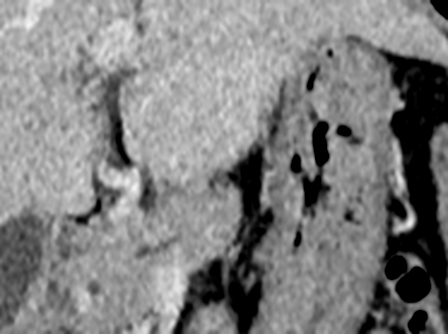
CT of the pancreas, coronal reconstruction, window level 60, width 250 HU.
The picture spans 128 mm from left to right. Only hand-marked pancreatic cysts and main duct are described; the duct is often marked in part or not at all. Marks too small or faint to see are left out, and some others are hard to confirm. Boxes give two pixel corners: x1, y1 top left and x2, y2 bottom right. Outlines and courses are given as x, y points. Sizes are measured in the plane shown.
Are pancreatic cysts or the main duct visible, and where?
This plane does not pass through a cyst. The main duct can be followed for about 15 mm on this plane, about 3 mm in caliber. Course of the main duct: 139,253 157,247 180,234.